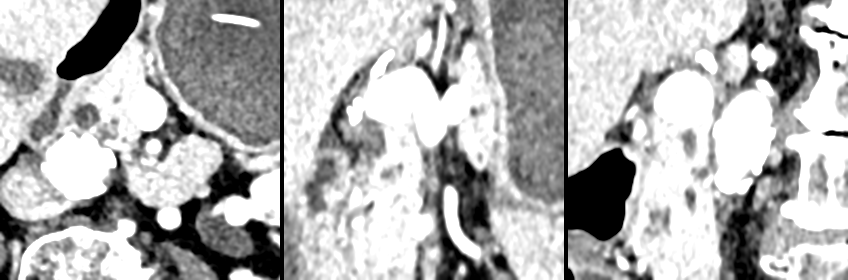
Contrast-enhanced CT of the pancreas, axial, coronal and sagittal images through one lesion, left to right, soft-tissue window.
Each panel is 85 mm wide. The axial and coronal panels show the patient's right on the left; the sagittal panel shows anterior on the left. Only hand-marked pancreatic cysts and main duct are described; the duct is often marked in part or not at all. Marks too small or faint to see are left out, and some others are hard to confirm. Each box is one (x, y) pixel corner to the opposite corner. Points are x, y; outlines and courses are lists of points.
The three planes cross in a pancreatic cystic lesion. On these planes it measures about 5 mm transverse, 4 mm anteroposterior and 4 mm craniocaudal. The panels also cut one other cystic lesion. Position of the cyst on the axial panel: (99, 126) to (114, 139). Cyst on the coronal panel: (388, 173). Cyst on the sagittal panel at (700, 172).